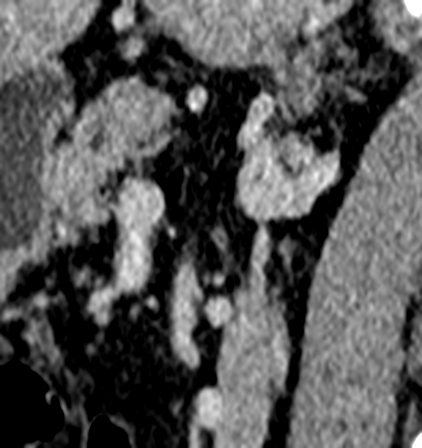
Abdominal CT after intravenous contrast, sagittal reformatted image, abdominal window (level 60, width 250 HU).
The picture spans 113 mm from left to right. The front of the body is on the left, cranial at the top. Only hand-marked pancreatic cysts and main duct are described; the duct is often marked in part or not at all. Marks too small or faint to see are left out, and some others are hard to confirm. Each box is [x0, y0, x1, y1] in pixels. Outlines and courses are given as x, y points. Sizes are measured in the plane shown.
Description: This plane does not pass through a cyst. The main pancreatic duct is cut across, about 4 mm wide. Position of the main duct: (98, 140).
Conclusion: Main duct up to about 4 mm wide where seen.